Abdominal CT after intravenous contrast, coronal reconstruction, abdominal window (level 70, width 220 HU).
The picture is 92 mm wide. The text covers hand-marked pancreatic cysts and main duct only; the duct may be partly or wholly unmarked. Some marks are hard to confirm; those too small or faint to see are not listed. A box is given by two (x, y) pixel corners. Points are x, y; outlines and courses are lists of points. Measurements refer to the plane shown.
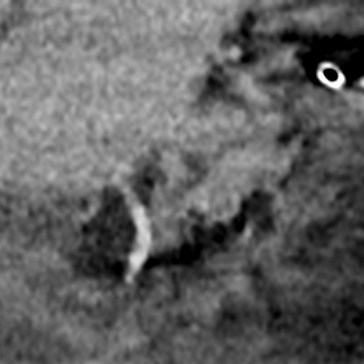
On this image: Pancreatic cyst, about 8 by 5 mm in this plane. It comes within 1 mm of the main duct here. The main duct is cut in two separate segments on this plane, about 3 mm in caliber. The edge of the cyst runs through (188, 148) (195, 148) (201, 154) (200, 163) (204, 173) (199, 177) (194, 175) (183, 163) (183, 151). The first duct segment runs through (177, 192) (205, 176). Course of the second duct segment: (218, 154) (246, 141).
IMPRESSION: Pancreatic cyst, up to 8 mm. Main pancreatic duct up to about 3 mm in this view.